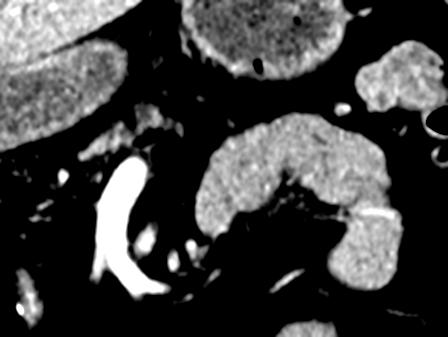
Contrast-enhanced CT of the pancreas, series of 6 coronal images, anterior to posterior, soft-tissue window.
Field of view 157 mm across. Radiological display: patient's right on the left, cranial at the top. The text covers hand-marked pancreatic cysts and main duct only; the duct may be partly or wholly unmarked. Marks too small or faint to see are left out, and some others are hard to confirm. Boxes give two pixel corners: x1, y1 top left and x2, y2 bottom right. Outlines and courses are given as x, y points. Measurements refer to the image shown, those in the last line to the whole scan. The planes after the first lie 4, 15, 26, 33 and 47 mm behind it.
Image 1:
This plane shows a cystic lesion in the pancreas, about 4 mm. Position of the cyst: (143, 115).
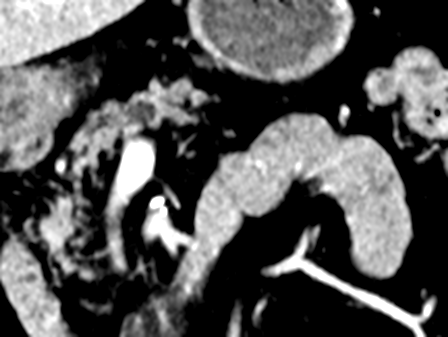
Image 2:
There is a pancreatic cystic lesion, measuring about 10 x 8 mm on this plane. Its attenuation is about 10 HU. Cyst at x1=128 y1=101 x2=155 y2=124.
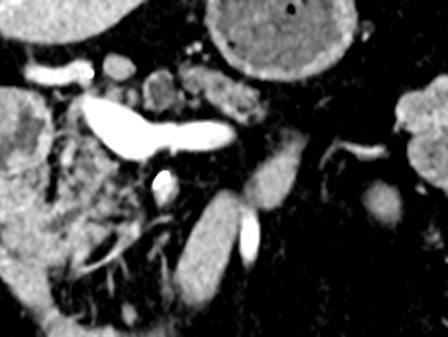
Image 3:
This plane shows a cystic lesion in the pancreas, about 7 by 4 mm. The main duct crosses this plane, about 2 mm in caliber. Cyst: x1=151 y1=79 x2=170 y2=88. Position of the main duct: (219, 86).
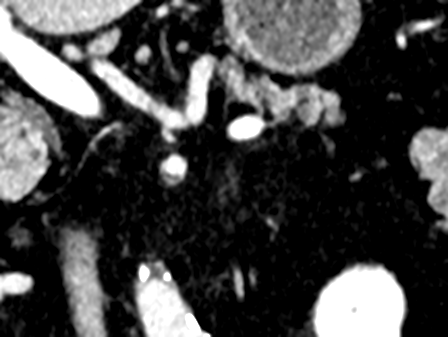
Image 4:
A cystic lesion is seen in the pancreas; it measures about 3 mm here. Cyst: (303, 101).
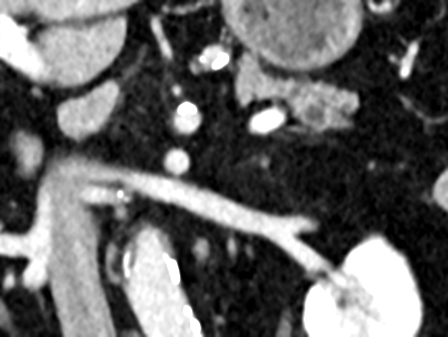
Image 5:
There is a pancreatic cystic lesion, measuring about 8 by 7 mm on this plane. It measures about 10 HU. Position of the cyst: x1=305 y1=102 x2=323 y2=123.
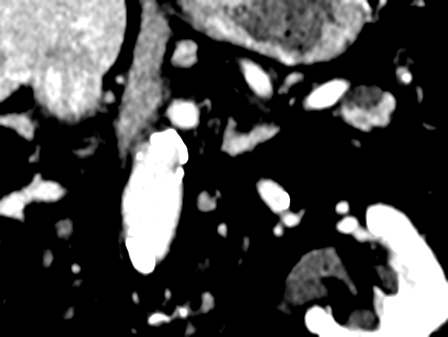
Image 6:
Pancreatic cystic lesion, about 15 by 11 mm in this plane. Its attenuation is about 20 HU. Cyst: x1=341 y1=78 x2=382 y2=109.
Summary: Five pancreatic cysts; the largest measures up to 16 mm.